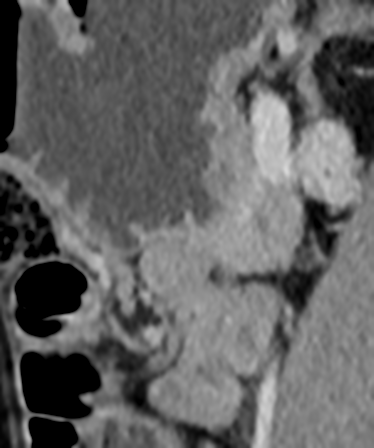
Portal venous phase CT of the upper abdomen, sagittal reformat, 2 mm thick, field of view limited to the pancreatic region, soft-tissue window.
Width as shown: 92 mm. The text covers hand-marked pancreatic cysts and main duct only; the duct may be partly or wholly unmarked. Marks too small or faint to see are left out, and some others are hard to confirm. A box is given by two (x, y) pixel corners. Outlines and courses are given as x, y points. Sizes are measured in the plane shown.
Description: This plane does not pass through a cyst. The main duct crosses this plane, about 2 mm in caliber. Main duct: (262, 224).
Summary: Main pancreatic duct up to about 2 mm in this view.